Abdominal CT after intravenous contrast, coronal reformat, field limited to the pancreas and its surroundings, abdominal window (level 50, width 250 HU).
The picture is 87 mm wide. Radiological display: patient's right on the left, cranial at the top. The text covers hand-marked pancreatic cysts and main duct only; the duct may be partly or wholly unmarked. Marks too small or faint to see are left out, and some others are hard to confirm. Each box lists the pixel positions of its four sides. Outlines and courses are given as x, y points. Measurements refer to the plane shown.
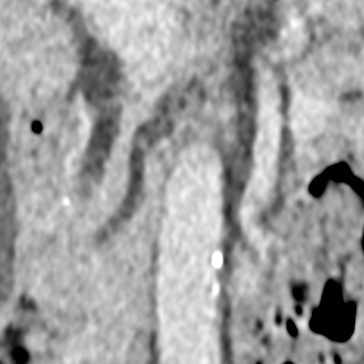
This plane shows a cyst in the pancreas, about 19 x 7 mm. Its attenuation is about 30 HU. The main duct crosses this plane, about 3 mm in caliber. The edge of the cyst runs through (192, 82) (195, 82) (194, 86) (186, 92) (183, 107) (176, 111) (173, 128) (167, 135) (159, 138) (151, 145) (136, 136) (138, 127) (150, 118) (154, 106) (164, 92) (171, 88) (184, 90). Main duct at (352, 95).